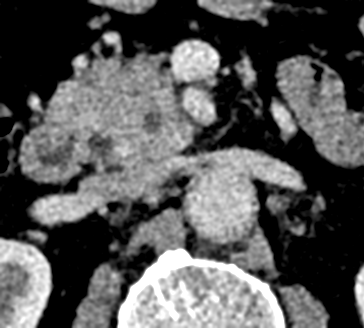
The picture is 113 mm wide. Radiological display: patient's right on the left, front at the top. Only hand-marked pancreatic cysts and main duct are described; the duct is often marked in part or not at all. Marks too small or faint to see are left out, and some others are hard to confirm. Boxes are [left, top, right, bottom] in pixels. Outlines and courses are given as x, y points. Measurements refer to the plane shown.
Contrast-enhanced CT of the pancreas, axial slice, field of view limited to the pancreatic region, abdominal window (level 60, width 250 HU).
There is a pancreatic cyst, measuring about 4 mm on this slice. The distance from it to the main pancreatic duct is about 6 mm. The main duct crosses this plane, about 6 mm in diameter. Cyst: (134, 93). Main duct: (152, 122).